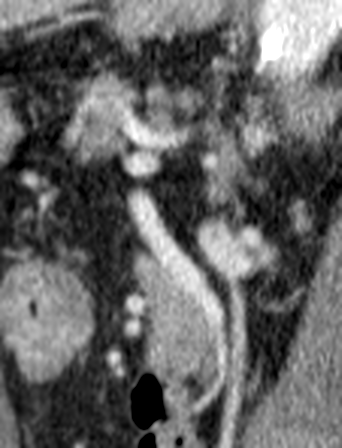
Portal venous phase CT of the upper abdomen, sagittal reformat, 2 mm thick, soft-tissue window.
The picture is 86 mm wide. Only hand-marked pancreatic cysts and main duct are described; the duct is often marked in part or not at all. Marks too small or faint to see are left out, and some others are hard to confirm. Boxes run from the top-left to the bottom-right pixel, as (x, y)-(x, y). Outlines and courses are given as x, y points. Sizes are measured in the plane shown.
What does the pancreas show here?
The main duct crosses this plane, about 3 mm in caliber. Main duct at (91, 121).